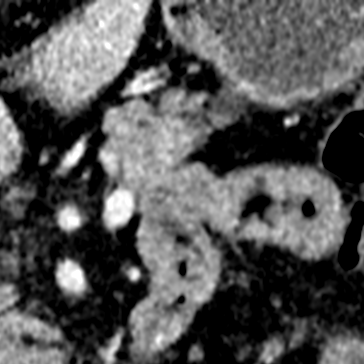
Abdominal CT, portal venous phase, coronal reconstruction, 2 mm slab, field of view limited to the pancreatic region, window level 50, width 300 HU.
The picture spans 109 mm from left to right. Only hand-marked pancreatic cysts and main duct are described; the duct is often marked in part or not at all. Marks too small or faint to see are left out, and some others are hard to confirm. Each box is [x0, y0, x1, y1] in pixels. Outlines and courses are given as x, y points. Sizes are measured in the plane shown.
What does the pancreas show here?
This plane shows a cyst in the pancreas, about 10 x 8 mm. Its attenuation is about -5 HU. The main pancreatic duct is cut across, about 3 mm in diameter. Position of the cyst: [212, 91, 244, 117]. Position of the main duct: (147, 152).